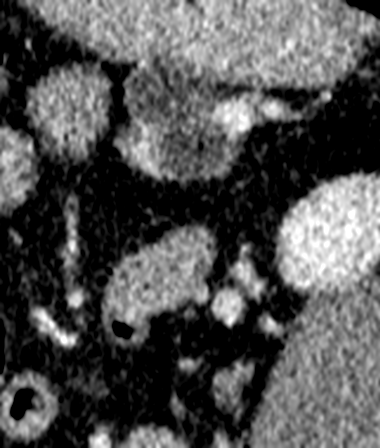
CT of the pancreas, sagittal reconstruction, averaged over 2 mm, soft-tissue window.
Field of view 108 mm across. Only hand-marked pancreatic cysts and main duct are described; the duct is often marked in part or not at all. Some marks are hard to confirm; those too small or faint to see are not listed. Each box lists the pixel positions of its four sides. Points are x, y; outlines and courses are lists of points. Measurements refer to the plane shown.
- Cysts: Pancreatic cystic lesion, about 35 x 22 mm in this plane.
- Measurements: Its attenuation is about 10 HU.
- Position: Outline of the cyst: (155, 59) (169, 72) (187, 70) (196, 77) (212, 82) (212, 91) (228, 100) (219, 104) (212, 114) (212, 118) (226, 132) (227, 137) (222, 159) (216, 164) (187, 175) (181, 175) (162, 167) (158, 127) (154, 123) (146, 122) (138, 113) (129, 111) (126, 102) (134, 92) (131, 82).
- Impression: Cystic lesion in the pancreas.